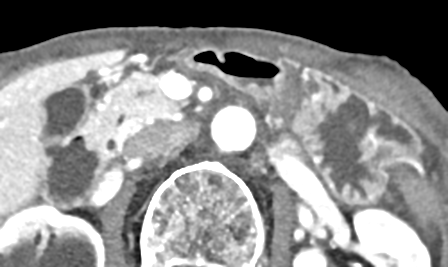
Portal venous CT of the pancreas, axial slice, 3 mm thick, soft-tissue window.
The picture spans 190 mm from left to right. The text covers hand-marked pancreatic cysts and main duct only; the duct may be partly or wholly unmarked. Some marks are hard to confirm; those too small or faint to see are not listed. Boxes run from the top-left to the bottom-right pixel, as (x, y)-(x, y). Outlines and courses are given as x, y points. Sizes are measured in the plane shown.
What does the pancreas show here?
No pancreatic cyst is seen on this slice. The main pancreatic duct is cut across, about 2 mm wide. Main duct: (121, 118).